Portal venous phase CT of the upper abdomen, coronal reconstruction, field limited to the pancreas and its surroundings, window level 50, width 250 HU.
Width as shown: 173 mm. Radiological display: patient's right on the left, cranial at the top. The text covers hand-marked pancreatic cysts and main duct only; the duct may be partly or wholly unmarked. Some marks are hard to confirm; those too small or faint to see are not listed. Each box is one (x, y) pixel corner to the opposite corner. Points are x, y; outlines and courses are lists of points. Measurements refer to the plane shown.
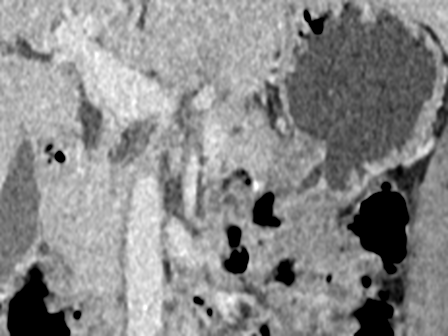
On this image: This plane shows a cystic lesion in the pancreas, about 17 by 10 mm. It measures about 30 HU. The main pancreatic duct meets this plane in two places, about 2 mm wide. The edge of the cyst runs through 135,122 141,122 143,124 140,131 142,133 147,134 148,141 146,143 139,143 134,153 127,153 123,159 120,159 115,152 115,146 119,142 121,134. First duct segment at (110, 154). Second duct segment at (236, 130).
Impression: Cystic lesion in the pancreas. Main pancreatic duct up to about 2 mm in this view.